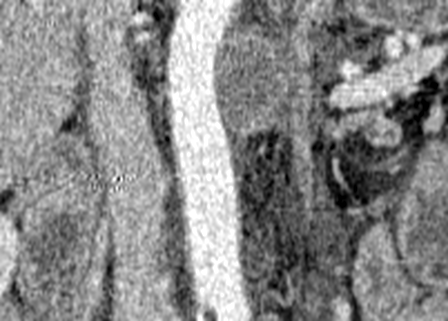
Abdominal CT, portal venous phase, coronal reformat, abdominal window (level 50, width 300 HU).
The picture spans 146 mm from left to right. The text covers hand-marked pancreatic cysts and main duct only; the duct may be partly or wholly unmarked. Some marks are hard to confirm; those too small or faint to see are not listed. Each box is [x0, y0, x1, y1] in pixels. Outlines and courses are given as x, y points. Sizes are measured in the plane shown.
Findings: There is a pancreatic cystic lesion, measuring about 9 by 2 mm on this plane. Cyst at [367, 123, 393, 137].
Summary: Pancreatic cystic lesion.